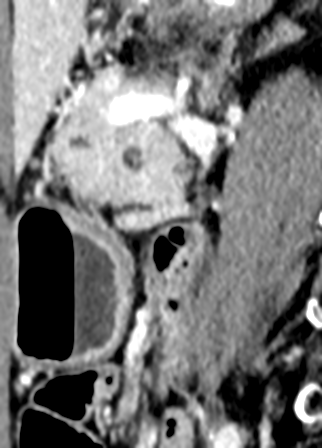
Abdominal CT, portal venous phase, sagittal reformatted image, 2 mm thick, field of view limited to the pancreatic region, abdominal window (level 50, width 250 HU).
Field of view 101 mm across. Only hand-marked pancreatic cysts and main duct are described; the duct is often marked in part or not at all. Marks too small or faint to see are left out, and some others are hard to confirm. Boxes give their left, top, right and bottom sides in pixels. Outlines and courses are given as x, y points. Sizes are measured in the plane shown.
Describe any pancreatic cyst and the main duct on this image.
A cyst is seen in the pancreas; it measures about 9 by 5 mm here. The main duct crosses this plane, about 3 mm in diameter. Cyst at left=124, top=146, right=139, bottom=172. Main duct at (78, 141).